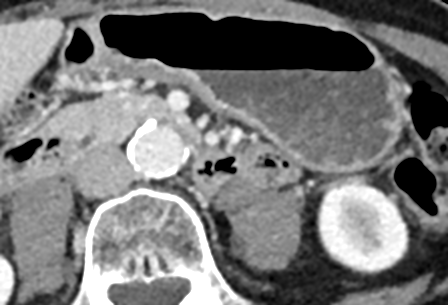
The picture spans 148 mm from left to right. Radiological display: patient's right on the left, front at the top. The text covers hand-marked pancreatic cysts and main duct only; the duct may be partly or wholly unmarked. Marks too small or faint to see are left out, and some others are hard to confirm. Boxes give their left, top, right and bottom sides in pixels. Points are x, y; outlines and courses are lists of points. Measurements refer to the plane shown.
Abdominal CT after intravenous contrast, transverse slice, 3 mm thick, field limited to the pancreas and its surroundings, abdominal window (level 40, width 350 HU).
{"cysts": "This slice does not pass through a cyst.", "main duct": "The main duct crosses this plane, about 4 mm in diameter.", "position": "Position of the main duct: (86, 140).", "impression": "Main pancreatic duct up to about 4 mm in this view."}